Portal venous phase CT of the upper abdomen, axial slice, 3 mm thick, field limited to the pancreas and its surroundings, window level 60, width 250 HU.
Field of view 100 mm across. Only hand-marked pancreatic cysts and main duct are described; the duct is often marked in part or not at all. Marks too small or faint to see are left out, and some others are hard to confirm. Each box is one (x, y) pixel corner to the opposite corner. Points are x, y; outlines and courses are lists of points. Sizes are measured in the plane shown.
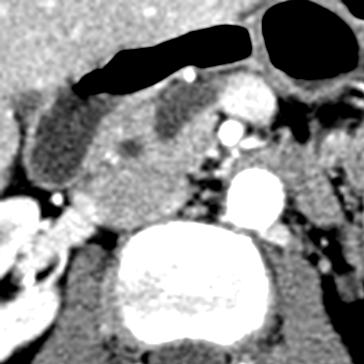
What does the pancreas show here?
A cystic lesion is seen in the pancreas; it measures about 21 x 10 mm here. Its attenuation is about 25 HU. The distance from it to the main pancreatic duct is about 6 mm. The main duct crosses this plane, about 3 mm in caliber. The edge of the cyst runs through 197,81 208,82 216,88 217,96 215,100 200,113 194,115 174,137 166,140 159,139 154,130 155,111 163,95 180,83. Main duct at (127, 147).